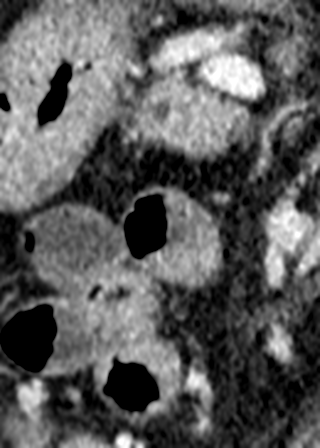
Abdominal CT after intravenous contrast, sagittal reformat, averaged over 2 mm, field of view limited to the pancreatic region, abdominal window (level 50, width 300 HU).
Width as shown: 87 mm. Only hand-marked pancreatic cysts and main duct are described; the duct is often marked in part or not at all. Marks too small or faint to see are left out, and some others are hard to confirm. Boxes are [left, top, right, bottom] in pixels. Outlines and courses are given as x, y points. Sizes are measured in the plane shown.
This plane shows three cystic areas. They are listed from left to right, the upper first where one lies above another. The first is about 5 mm. The second is about 4 mm. The third measures about 6 x 4 mm. The first and second belong to a single lesion that the plane cuts more than once. First area: [118, 92, 133, 108]. Second area: (125, 118). Position of the third area: [155, 99, 169, 120].